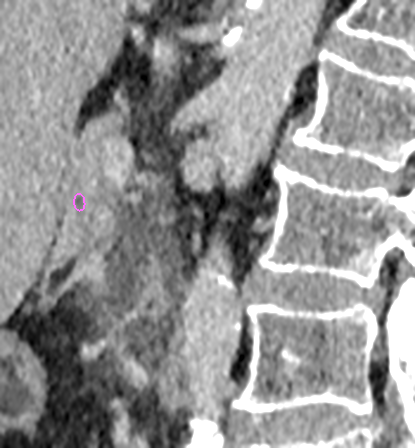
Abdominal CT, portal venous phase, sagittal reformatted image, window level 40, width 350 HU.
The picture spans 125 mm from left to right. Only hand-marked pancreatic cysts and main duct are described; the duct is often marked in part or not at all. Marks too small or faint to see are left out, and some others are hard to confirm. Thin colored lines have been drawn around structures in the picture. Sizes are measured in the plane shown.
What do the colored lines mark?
The pink outline marks the main pancreatic duct. No pancreatic cyst is seen on this plane. The main duct crosses this plane, about 3 mm in diameter.